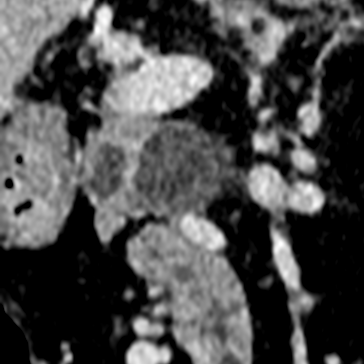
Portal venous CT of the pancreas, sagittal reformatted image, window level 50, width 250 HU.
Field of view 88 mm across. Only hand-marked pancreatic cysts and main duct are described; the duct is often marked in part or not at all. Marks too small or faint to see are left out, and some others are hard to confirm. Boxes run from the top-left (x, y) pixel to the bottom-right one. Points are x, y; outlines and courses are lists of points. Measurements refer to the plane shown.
{"cysts": "There are two pancreatic cysts in view. From left to right on the picture: The first measures about 14 by 8 mm. The second measures about 25 by 22 mm.", "measurements": "The attenuation of the first is about 5 HU; the surrounding tissue measures about 60 HU. The attenuation of the second is about 5 HU.", "position": "Outline of the first cyst: 107,145 121,147 123,162 117,188 108,197 101,199 85,185 85,181 93,173 95,154. Outline of the second cyst: 160,125 195,126 221,146 219,163 222,174 217,193 209,201 193,210 178,214 167,214 145,206 134,197 134,176 139,151 144,141.", "impression": "Two cystic lesions of the pancreas on this image."}